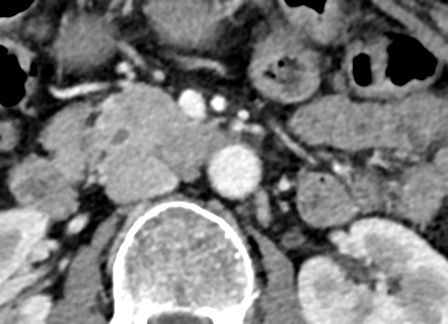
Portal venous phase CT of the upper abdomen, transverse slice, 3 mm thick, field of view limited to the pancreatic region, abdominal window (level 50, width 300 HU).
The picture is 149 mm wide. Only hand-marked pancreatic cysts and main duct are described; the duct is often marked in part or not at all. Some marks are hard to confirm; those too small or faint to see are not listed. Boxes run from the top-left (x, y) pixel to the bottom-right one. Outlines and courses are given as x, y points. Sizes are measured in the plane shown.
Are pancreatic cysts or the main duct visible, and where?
No pancreatic cyst is seen on this slice. The main pancreatic duct is cut across, about 4 mm in caliber. Position of the main duct: (121, 135).